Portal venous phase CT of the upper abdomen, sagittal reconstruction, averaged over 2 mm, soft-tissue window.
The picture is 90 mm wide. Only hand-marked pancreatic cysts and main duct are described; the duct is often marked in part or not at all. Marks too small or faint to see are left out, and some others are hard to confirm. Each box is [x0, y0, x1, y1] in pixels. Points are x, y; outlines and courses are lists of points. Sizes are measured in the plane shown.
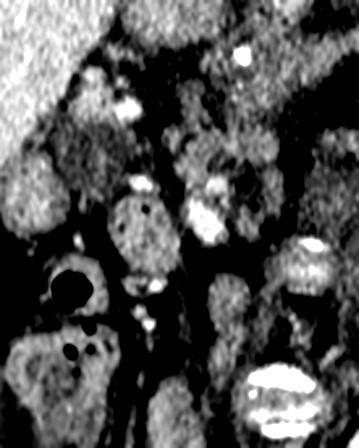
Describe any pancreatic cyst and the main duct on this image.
There is a pancreatic cyst, measuring about 23 x 19 mm on this plane. Its attenuation is about 10 HU. Outline of the cyst: 90,116 105,118 112,127 127,135 133,143 135,154 126,161 123,170 124,185 121,187 111,188 105,192 93,190 82,192 69,185 69,178 60,168 59,158 65,149 61,141 58,121 82,121.